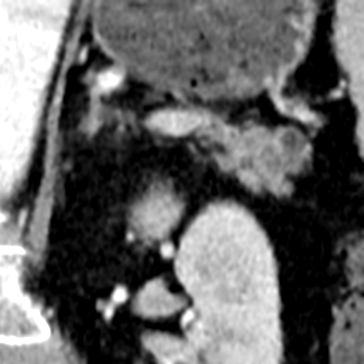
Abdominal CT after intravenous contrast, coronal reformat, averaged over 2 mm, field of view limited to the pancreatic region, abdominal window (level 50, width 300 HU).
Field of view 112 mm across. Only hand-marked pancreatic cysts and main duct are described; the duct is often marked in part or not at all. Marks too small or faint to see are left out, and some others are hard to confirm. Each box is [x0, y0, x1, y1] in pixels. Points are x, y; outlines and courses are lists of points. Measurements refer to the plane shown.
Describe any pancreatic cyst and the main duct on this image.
This plane shows a cyst in the pancreas, about 8 x 7 mm. Cyst: [282, 131, 302, 154].